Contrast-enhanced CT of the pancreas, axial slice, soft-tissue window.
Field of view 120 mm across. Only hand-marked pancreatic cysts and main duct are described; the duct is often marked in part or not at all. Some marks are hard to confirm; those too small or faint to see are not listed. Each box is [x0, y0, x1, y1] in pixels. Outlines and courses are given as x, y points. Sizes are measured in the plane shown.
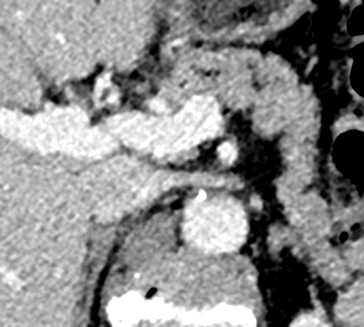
FINDINGS: There is a pancreatic cyst, measuring about 7 by 2 mm on this slice. Position of the cyst: [198, 70, 217, 76].
IMPRESSION: Pancreatic cyst.